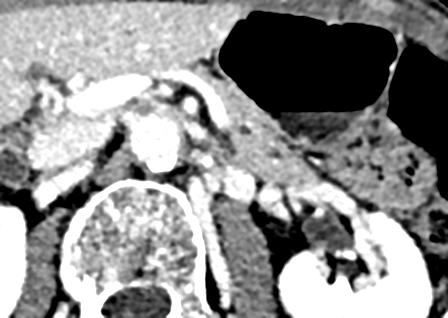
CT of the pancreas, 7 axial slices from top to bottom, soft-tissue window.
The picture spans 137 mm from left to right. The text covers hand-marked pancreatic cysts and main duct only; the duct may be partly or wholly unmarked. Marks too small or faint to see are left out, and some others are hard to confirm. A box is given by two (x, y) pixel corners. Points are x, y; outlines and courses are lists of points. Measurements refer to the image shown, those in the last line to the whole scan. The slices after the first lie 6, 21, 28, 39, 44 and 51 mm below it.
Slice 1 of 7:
Pancreatic cyst, about 4 mm in this plane. The main duct crosses this plane, about 2 mm in caliber. Cyst at (243, 130). Main duct at (275, 153).
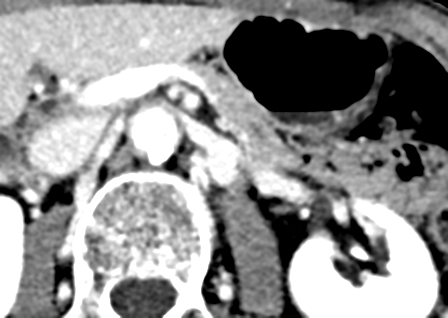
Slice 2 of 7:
No pancreatic cyst is seen on this slice. The main duct crosses this plane, about 2 mm in caliber. Main duct: (255, 128).
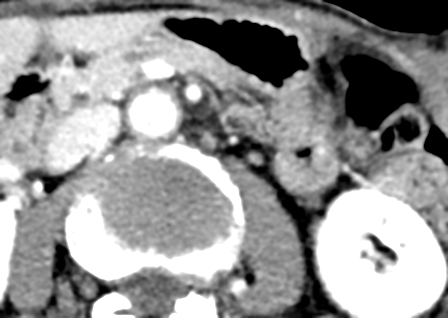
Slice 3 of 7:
The main duct crosses this plane, about 2 mm wide. Position of the main duct: (133, 56).
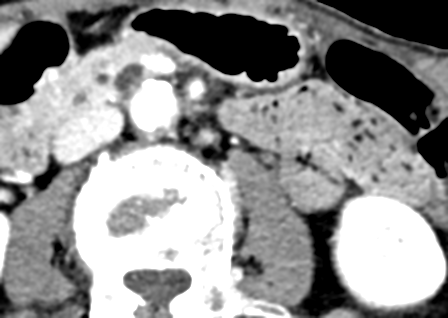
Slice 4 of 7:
There is a pancreatic cyst, measuring about 10 x 5 mm on this slice. The main pancreatic duct is cut across, about 3 mm wide. Cyst: (115, 64)-(142, 89). Position of the main duct: (101, 78).
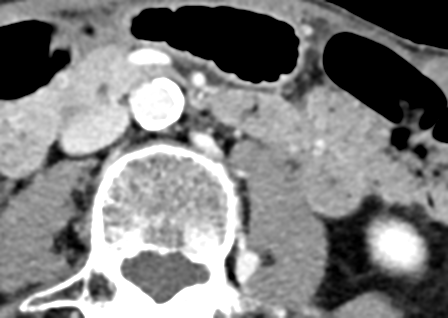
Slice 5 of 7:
This slice does not pass through a cyst. The main pancreatic duct is cut across, about 3 mm in diameter. Main duct at (102, 90).
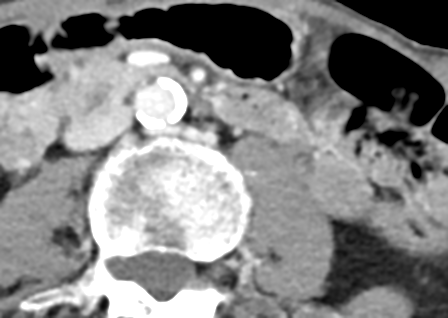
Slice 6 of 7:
No pancreatic cyst is seen on this slice. The main duct crosses this plane, about 3 mm in caliber. Main duct at (97, 100).
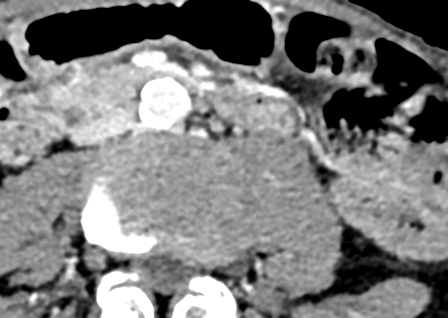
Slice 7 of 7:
This slice does not pass through a cyst. The main duct crosses this plane, about 3 mm in caliber. Position of the main duct: (71, 119).
Summary: Two pancreatic cysts; the largest measures up to 16 mm. The main duct measures up to about 3 mm.